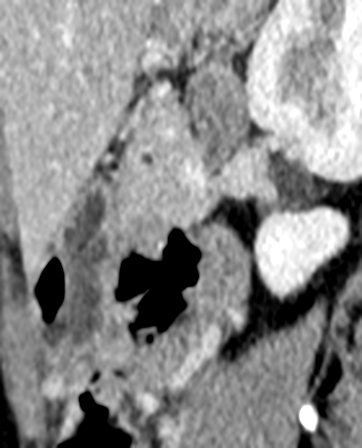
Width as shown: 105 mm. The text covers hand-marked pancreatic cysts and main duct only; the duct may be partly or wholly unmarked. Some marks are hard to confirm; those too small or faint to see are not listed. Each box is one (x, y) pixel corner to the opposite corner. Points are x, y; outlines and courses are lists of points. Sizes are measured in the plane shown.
CT of the pancreas, sagittal reformat, field of view limited to the pancreatic region, window level 50, width 250 HU.
On this image: This plane does not pass through a cyst. The main pancreatic duct meets this plane in two places, 3 to 14 mm in caliber. First duct segment: (147, 158). Second duct segment: (216, 110).
Impression: Main pancreatic duct up to about 14 mm in this view.